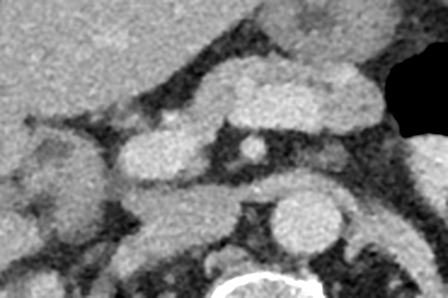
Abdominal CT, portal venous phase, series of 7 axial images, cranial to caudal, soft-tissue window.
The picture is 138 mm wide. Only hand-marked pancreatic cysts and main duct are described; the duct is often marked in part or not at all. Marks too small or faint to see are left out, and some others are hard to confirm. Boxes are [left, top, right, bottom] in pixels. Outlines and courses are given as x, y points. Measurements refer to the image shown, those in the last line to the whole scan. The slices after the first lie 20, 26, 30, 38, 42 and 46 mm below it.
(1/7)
A cystic lesion is seen in the pancreas; it measures about 3 mm here. Position of the cyst: (363, 108).
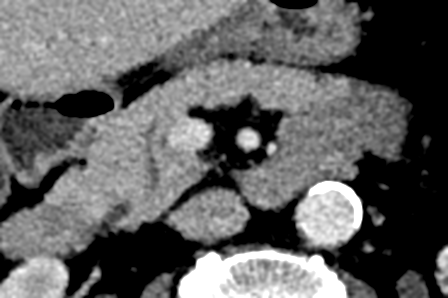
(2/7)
No pancreatic cyst is seen on this slice. The main duct is cut in two separate segments on this slice, about 3 mm wide. Position of the first duct segment: (148, 134). The second duct segment runs through 149,151 155,177.
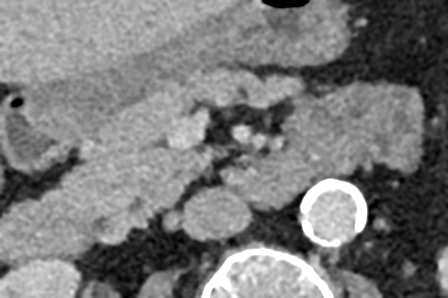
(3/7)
This slice does not pass through a cyst. The main duct crosses this plane, about 3 mm in caliber. Main duct at (136, 204).
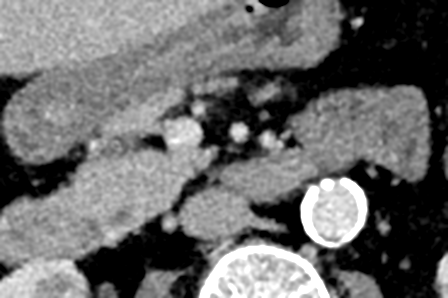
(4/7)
This slice does not pass through a cyst. The main duct crosses this plane, about 3 mm in diameter. Main duct: (122, 214).
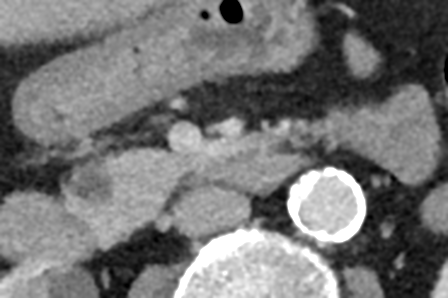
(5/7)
A cystic lesion is seen in the pancreas; it measures about 14 x 10 mm here. Position of the cyst: [68, 167, 110, 198].
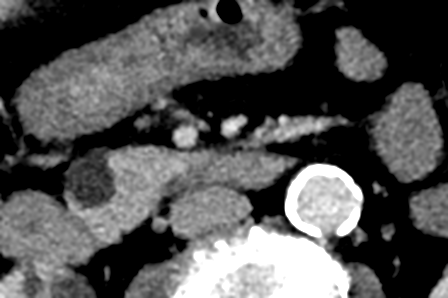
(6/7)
There is a pancreatic cystic lesion, measuring about 19 by 16 mm on this slice. Its attenuation is about 10 HU. Cyst: [65, 149, 114, 207].
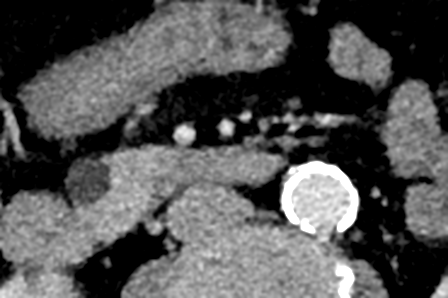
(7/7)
A cystic lesion is seen in the pancreas; it measures about 15 mm here. Position of the cyst: [65, 157, 110, 204].
IMPRESSION: Two cystic lesions of the pancreas, the largest 20 mm. Main pancreatic duct up to about 3 mm.